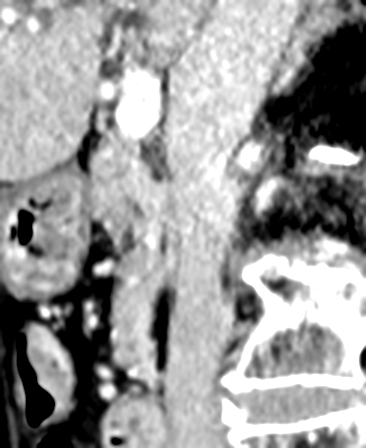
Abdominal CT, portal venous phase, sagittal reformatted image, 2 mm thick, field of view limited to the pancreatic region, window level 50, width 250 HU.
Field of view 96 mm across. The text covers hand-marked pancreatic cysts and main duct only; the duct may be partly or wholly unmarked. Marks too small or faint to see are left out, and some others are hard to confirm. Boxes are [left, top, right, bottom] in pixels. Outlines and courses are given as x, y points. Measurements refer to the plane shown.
Pancreatic cystic lesion, about 10 x 6 mm in this plane. Position of the cyst: [141, 141, 165, 177].